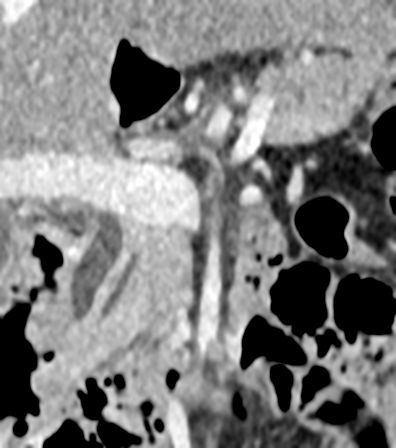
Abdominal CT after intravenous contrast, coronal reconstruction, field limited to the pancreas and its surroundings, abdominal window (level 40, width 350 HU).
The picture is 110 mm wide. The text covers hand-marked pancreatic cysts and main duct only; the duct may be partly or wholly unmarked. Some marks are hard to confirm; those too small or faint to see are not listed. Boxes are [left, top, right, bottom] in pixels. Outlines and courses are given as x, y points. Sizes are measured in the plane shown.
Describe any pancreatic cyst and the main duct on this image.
This plane does not pass through a cyst. The main pancreatic duct runs in this plane for about 20 mm, about 3 mm in caliber. Course of the main duct: 105,311 120,285 133,258.